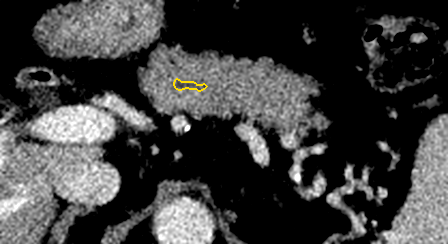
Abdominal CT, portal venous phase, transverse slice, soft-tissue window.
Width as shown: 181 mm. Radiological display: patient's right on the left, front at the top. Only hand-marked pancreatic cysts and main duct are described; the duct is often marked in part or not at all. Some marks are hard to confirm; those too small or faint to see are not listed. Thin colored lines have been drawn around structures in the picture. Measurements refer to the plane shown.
The structure outlined in yellow is the main pancreatic duct. This slice does not pass through a cyst. The main duct can be followed for about 13 mm on this slice, about 3 mm in diameter.